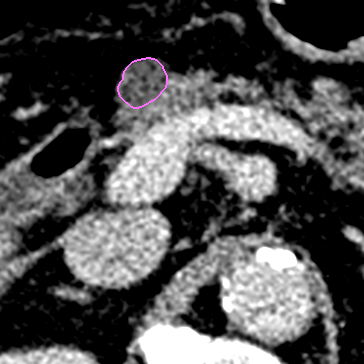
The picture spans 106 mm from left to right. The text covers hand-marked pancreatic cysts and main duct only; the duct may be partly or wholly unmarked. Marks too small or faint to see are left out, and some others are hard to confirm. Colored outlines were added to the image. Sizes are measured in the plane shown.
Abdominal CT, portal venous phase, axial image, averaged over 3 mm, soft-tissue window.
The structure outlined in pink is a cystic lesion of the pancreas. Pancreatic cyst, about 1.5 x 1.2 cm in this plane. Its attenuation is about 15 HU.